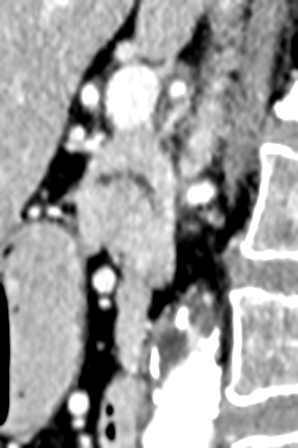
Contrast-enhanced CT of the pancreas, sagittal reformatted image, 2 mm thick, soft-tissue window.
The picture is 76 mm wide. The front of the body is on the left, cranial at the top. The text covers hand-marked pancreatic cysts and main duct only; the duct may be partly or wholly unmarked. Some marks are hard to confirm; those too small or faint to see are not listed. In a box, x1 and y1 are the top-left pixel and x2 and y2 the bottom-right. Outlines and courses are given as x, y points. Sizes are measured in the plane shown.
On this image: The main duct can be followed for about 15 mm on this plane, about 3 mm in caliber. Course of the main duct: 105,179 148,192.
Conclusion: Main pancreatic duct up to about 3 mm in this view.